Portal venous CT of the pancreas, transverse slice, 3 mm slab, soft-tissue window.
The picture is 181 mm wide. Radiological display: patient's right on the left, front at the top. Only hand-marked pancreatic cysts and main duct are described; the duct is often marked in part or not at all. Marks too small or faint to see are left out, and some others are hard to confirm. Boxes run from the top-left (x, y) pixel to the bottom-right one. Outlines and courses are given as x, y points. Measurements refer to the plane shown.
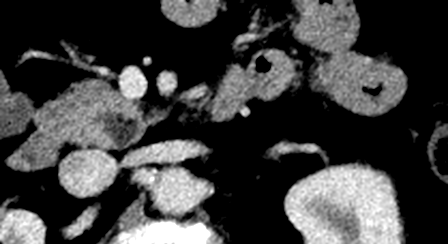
Description: Pancreatic cystic lesion, about 16 by 13 mm in this plane. It measures about 15 HU. Cyst: (103, 111) to (137, 146).
IMPRESSION: Pancreatic cystic lesion.